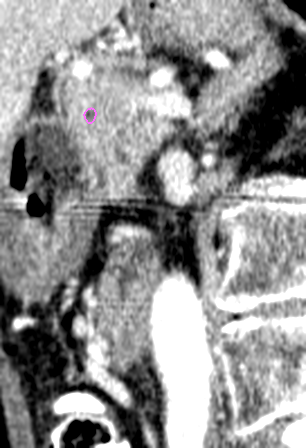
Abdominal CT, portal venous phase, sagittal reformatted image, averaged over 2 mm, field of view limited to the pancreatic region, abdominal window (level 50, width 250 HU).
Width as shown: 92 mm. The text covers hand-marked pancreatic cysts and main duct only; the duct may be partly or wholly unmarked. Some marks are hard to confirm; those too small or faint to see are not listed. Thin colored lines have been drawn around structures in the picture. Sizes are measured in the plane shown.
The pink outline marks the main pancreatic duct. This plane does not pass through a cyst. The main pancreatic duct is cut across, about 3 mm in caliber.